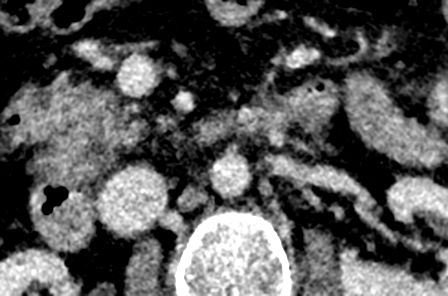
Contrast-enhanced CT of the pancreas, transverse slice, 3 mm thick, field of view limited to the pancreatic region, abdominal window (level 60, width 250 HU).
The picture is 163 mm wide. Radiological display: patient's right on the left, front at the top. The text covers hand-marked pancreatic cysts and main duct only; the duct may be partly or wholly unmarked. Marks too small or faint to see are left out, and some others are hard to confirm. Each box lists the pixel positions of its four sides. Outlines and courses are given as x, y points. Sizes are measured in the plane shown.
Findings: There are two pancreatic cysts in view. From left to right on the picture: The first measures about 6 by 4 mm. The second is about 10 by 8 mm. Position of the first cyst: left=39, top=92, right=50, bottom=107. The edge of the second cyst runs through (92, 143) (98, 143) (104, 148) (107, 155) (107, 161) (105, 165) (102, 164) (102, 159) (99, 156) (90, 154) (89, 156) (85, 157) (83, 155) (86, 147).
Impression: Two pancreatic cysts in this view.